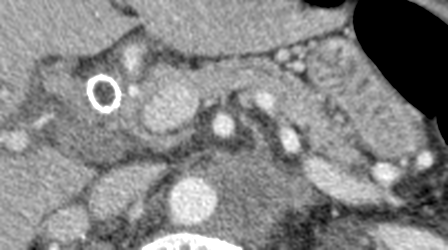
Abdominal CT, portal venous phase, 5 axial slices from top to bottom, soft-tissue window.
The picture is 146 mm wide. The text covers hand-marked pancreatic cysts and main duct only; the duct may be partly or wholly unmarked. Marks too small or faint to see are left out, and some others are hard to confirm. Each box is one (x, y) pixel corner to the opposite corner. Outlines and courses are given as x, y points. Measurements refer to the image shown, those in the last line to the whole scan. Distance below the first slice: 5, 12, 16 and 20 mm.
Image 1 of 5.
The main duct is cut in two separate segments on this slice, about 2 mm wide. The first duct segment runs through 248,67 266,72. Second duct segment: (280, 78).
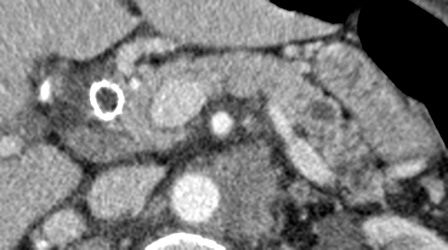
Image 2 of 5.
Two pancreatic cysts are seen on this slice. From left to right on the picture: The first measures about 9 by 6 mm. The second measures about 12 x 7 mm. The attenuation of the first is about 15 HU; the surrounding tissue measures about 70 HU. Position of the first cyst: (310, 101) to (333, 121). The edge of the second cyst runs through 363,156 368,157 369,164 362,174 360,185 353,184 348,174 339,175 334,170 341,163 345,163 349,166 357,166.
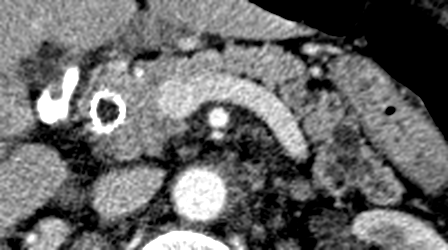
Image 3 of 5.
This slice shows a cyst in the pancreas, about 2.9 x 1.5 cm. The main duct crosses this plane, about 2 mm in diameter. The edge of the cyst runs through 338,124 347,125 356,131 359,136 360,157 370,163 371,172 386,184 390,192 389,194 374,194 370,189 367,177 346,180 339,187 333,185 332,179 325,174 325,170 327,165 336,159 329,150 333,144 332,132. Position of the main duct: (153, 80).
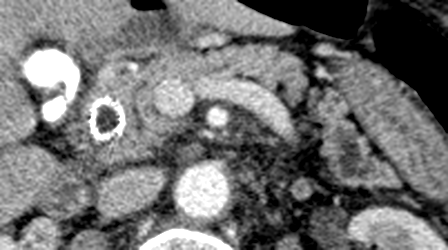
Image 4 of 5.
Pancreatic cyst, about 15 by 9 mm in this plane. Its attenuation is about 5 HU; the surrounding tissue measures about 55 HU. The main pancreatic duct meets this plane in two places, about 3 mm wide. Position of the cyst: (338, 135) to (373, 176). First duct segment at (144, 83). Course of the second duct segment: 133,104 139,127.
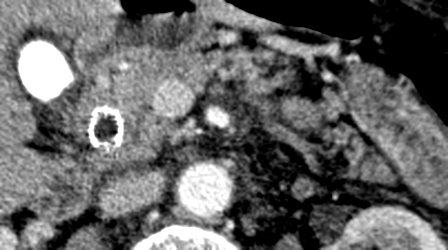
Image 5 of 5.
The main duct crosses this plane, about 3 mm in diameter. Main duct at (136, 134).
IMPRESSION: Two pancreatic cysts; the largest measures up to 30 mm. Main pancreatic duct up to about 3 mm.